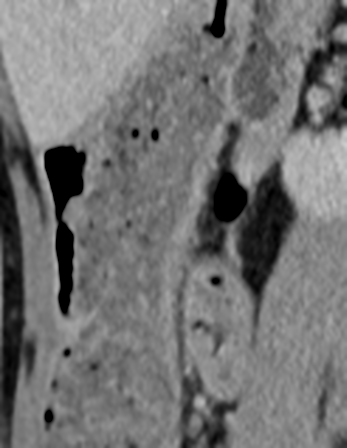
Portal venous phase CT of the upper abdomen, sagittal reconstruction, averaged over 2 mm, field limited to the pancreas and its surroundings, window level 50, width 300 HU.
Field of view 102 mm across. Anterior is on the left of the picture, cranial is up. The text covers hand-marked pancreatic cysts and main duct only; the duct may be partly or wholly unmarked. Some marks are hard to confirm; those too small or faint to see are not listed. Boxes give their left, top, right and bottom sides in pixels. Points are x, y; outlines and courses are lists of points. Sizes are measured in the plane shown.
Findings: Pancreatic cyst, about 2.4 x 1.3 cm in this plane. Its attenuation is about 5 HU; the surrounding tissue measures about 50 HU. Outline of the cyst: (265, 41) (272, 44) (275, 48) (276, 55) (268, 65) (266, 83) (276, 93) (278, 100) (275, 110) (266, 118) (252, 119) (247, 117) (242, 110) (243, 104) (250, 101) (252, 96) (247, 91) (238, 90) (235, 86) (235, 82) (248, 63) (250, 56) (258, 51).
IMPRESSION: 24 mm cyst in the pancreas.